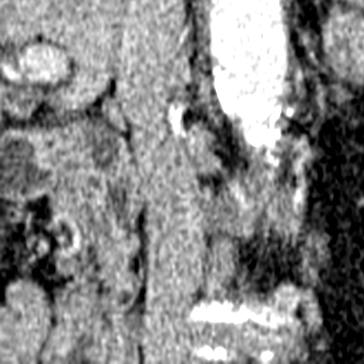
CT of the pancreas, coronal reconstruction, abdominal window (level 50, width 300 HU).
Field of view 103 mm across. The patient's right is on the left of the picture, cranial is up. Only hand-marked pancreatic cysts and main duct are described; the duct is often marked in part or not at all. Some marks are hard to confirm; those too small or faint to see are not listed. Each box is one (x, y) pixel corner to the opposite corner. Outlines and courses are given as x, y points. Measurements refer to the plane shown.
{"cysts": "A cyst is seen in the pancreas; it measures about 12 by 6 mm here.", "measurements": "The distance from it to the main pancreatic duct is about 4 mm.", "main duct": "The main duct crosses this plane, about 3 mm in diameter.", "position": "Cyst: (107, 187) to (130, 227). Main duct: (93, 182).", "impression": "Pancreatic cyst. Main duct up to about 3 mm wide where seen."}